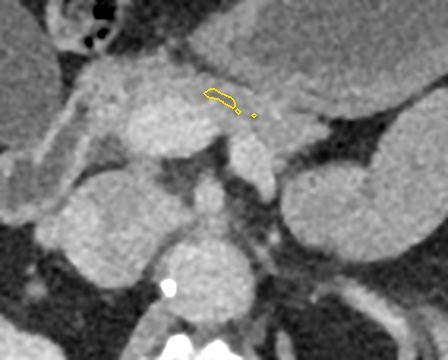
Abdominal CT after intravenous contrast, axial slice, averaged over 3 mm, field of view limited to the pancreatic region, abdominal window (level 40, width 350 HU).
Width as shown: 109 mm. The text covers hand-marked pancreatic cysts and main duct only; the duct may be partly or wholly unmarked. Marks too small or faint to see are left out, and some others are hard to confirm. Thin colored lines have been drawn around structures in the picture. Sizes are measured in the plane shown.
The structure outlined in yellow is the main pancreatic duct. This slice does not pass through a cyst. The main duct can be followed for about 8 mm on this slice, about 2 mm in diameter.